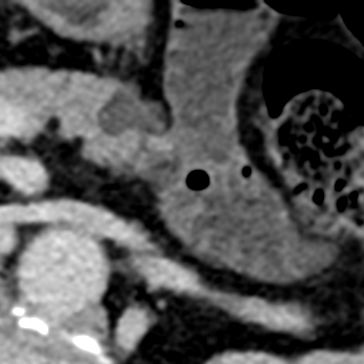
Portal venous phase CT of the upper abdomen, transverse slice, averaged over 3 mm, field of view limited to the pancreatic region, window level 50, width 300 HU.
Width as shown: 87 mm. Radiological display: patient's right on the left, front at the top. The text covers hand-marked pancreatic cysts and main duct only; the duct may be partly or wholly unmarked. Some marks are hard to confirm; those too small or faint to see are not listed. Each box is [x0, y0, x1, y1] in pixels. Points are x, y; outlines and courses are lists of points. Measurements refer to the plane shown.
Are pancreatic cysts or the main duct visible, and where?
This slice shows a cystic lesion in the pancreas, about 12 x 9 mm. It measures about 10 HU. The edge of the cyst runs through 121,91 134,97 138,105 139,116 135,126 114,136 100,129 97,114 113,94.